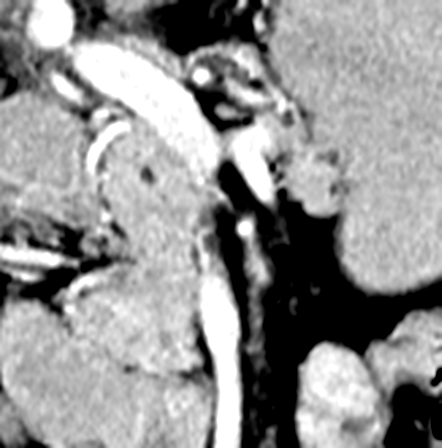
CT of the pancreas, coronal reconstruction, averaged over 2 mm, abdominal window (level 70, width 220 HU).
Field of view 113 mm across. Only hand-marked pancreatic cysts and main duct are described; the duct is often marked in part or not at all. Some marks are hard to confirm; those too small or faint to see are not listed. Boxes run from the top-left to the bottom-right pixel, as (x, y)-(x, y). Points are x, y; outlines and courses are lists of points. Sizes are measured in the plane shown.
The main duct crosses this plane, about 3 mm in diameter. Main duct at (147, 175).